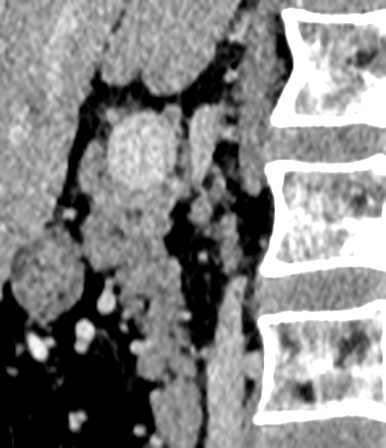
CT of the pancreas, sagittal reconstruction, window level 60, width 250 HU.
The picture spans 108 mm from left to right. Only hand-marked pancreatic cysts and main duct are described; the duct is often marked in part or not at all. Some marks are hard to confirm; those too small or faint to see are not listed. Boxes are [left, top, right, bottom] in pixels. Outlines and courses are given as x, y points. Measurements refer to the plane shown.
FINDINGS: This plane shows a cyst in the pancreas, about 5 mm. The distance from it to the main pancreatic duct is about 3 mm. The main duct crosses this plane, about 3 mm in diameter. Cyst: (117, 232). Main duct at (136, 213).
Impression: Pancreatic cyst, up to 5 mm. Main pancreatic duct up to about 3 mm in this view.